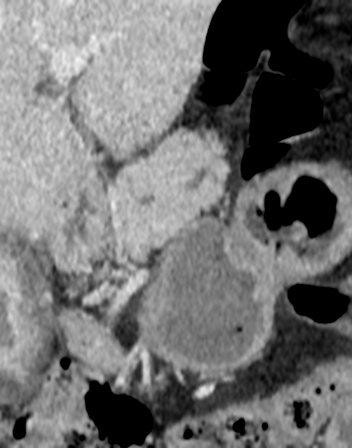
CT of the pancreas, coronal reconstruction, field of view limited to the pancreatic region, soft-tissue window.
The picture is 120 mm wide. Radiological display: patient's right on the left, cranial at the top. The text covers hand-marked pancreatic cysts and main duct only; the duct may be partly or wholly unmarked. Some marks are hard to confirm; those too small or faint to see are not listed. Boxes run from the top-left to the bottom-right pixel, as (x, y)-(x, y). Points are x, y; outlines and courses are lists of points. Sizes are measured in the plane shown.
FINDINGS: No pancreatic cyst is seen on this plane. The main duct is cut in two separate segments on this plane, about 3 mm in caliber. First duct segment: (146, 200). Second duct segment at (193, 183).
Impression: Main duct up to about 3 mm wide where seen.